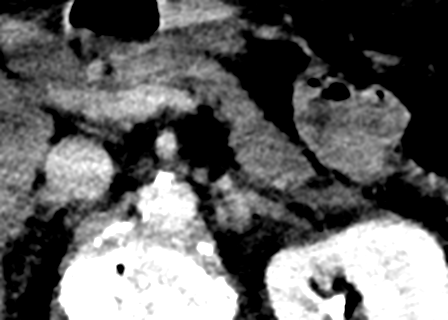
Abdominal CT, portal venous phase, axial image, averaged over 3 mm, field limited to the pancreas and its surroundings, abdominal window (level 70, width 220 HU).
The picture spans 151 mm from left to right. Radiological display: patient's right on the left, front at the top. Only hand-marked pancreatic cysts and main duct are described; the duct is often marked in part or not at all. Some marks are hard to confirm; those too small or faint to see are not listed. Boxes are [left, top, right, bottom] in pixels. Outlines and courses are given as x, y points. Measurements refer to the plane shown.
There is a pancreatic cystic lesion, measuring about 4 mm on this slice. Position of the cyst: (185, 81).